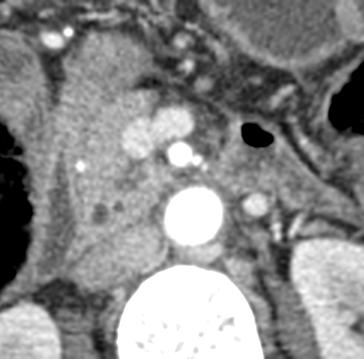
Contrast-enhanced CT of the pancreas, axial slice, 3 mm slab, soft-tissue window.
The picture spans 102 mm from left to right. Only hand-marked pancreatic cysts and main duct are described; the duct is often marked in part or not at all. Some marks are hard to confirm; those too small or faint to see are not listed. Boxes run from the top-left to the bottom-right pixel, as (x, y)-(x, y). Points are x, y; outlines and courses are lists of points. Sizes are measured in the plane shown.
On this image: There is a pancreatic cyst, measuring about 9 by 6 mm on this slice. The main duct crosses this plane, about 3 mm wide. Position of the cyst: (113, 170)-(142, 192). Position of the main duct: (118, 206).
Summary: Cyst in the pancreas. Main pancreatic duct up to about 3 mm in this view.